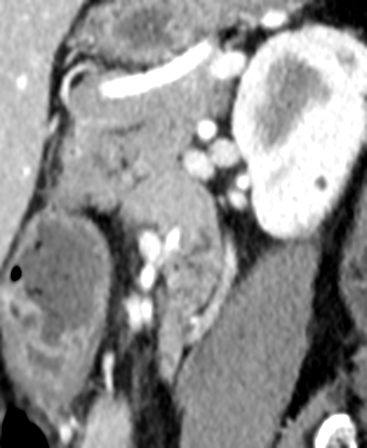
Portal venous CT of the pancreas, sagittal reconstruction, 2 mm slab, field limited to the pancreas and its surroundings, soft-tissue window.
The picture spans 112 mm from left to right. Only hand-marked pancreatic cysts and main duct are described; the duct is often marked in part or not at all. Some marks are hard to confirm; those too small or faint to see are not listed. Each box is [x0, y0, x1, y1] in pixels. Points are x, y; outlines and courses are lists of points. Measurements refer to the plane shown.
- Main duct: The main pancreatic duct runs in this plane for about 13 mm, about 3 mm in caliber.
- Position: Course of the main duct: 110,132 139,126.
- Impression: Main duct up to about 3 mm wide where seen.